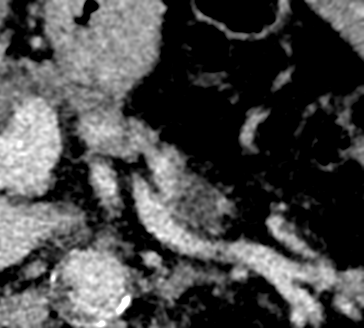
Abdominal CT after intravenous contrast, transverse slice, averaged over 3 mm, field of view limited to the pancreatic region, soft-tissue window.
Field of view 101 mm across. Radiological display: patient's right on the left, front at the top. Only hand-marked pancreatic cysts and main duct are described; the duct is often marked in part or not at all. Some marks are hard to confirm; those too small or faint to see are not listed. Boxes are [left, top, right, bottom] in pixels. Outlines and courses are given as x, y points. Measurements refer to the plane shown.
A cyst is seen in the pancreas; it measures about 1.3 x 1.0 cm here. It measures about 5 HU. Cyst: [171, 183, 215, 220].